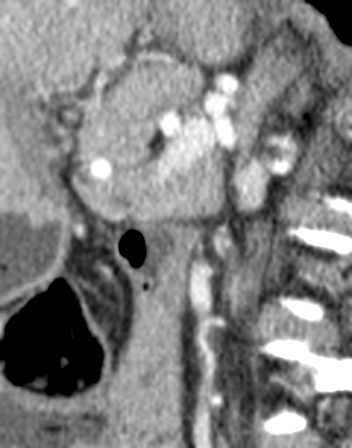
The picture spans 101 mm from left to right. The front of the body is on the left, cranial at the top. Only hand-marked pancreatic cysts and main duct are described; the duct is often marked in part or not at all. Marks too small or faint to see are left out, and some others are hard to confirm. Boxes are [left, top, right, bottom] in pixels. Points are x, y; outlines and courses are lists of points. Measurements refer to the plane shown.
Portal venous CT of the pancreas, sagittal reconstruction, 3 mm thick, field of view limited to the pancreatic region, abdominal window (level 40, width 350 HU).
The main pancreatic duct is cut across, about 3 mm in diameter. Main duct: (83, 176).